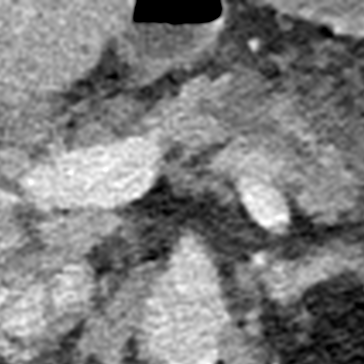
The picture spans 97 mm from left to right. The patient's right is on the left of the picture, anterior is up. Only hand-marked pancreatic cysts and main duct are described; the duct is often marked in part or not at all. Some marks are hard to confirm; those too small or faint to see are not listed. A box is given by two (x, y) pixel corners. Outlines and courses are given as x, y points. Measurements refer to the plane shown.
Abdominal CT, portal venous phase, axial image, abdominal window (level 40, width 350 HU).
On this image: This slice shows a cystic lesion in the pancreas, about 2.0 x 1.8 cm. Its attenuation is about 30 HU. It comes within 1 mm of the main duct here. The main pancreatic duct meets this plane in two places, about 4 mm wide. Outline of the cyst: (239, 66) (256, 73) (271, 86) (272, 95) (269, 110) (275, 129) (268, 136) (257, 137) (225, 127) (212, 114) (215, 97) (226, 90) (233, 72). First duct segment: (203, 107). Position of the second duct segment: (300, 148).
IMPRESSION: Pancreatic cystic lesion. Main duct up to about 4 mm wide where seen.